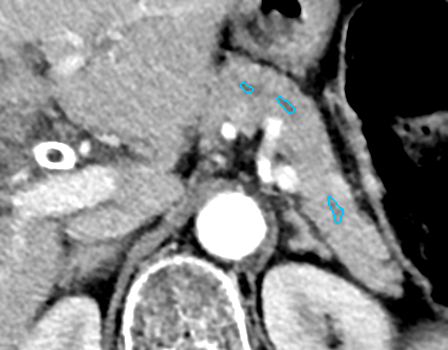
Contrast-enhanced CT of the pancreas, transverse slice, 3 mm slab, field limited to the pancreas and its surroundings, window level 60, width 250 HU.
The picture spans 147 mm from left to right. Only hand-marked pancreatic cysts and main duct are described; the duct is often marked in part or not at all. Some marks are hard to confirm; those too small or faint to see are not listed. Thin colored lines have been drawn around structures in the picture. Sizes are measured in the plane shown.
FINDINGS: The blue outline marks the main pancreatic duct. No pancreatic cyst is seen on this slice. The main pancreatic duct meets this plane in three places, about 3 mm in diameter.
Summary: Main duct up to about 3 mm wide where seen.